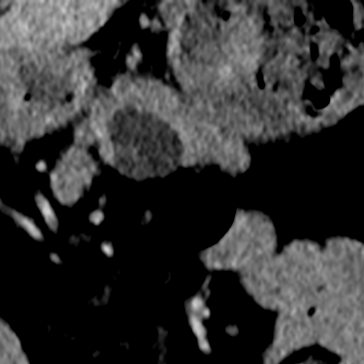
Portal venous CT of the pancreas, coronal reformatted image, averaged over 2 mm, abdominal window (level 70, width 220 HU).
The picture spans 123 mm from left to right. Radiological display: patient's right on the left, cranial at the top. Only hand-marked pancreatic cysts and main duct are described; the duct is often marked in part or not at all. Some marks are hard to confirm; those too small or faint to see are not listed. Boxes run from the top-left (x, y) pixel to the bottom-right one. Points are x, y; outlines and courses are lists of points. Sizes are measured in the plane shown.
Findings: This plane shows a cyst in the pancreas, about 30 by 24 mm. Its attenuation is about 5 HU. Outline of the cyst: 129,102 141,108 149,109 154,115 167,121 177,130 183,145 181,155 181,159 184,163 183,167 178,168 164,176 148,177 142,180 131,179 120,173 114,167 114,149 111,142 108,122 116,109.
IMPRESSION: Pancreatic cyst, up to 30 mm.